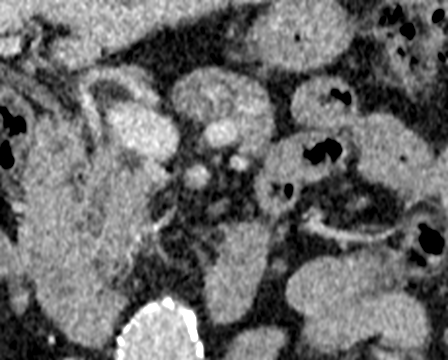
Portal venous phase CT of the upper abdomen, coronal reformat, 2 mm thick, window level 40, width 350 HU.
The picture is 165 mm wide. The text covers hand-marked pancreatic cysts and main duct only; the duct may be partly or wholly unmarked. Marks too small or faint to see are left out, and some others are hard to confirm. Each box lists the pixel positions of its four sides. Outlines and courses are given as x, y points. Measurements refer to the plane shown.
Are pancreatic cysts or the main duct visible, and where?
There is a pancreatic cyst, measuring about 11 x 7 mm on this plane. Its attenuation is about -10 HU; the surrounding tissue measures about 90 HU. Cyst: left=116, top=151, right=145, bottom=171.